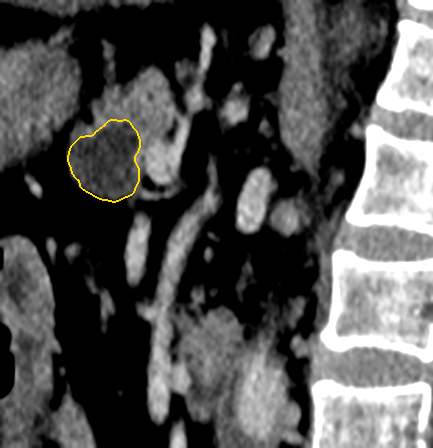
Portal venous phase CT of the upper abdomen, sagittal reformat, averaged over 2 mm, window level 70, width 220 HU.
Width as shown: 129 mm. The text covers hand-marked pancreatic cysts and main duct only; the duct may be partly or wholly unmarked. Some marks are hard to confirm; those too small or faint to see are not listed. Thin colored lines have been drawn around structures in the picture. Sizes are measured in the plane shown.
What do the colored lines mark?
The yellow outline marks a pancreatic cyst. A cystic lesion is seen in the pancreas; it measures about 24 by 22 mm here. It measures about 5 HU.